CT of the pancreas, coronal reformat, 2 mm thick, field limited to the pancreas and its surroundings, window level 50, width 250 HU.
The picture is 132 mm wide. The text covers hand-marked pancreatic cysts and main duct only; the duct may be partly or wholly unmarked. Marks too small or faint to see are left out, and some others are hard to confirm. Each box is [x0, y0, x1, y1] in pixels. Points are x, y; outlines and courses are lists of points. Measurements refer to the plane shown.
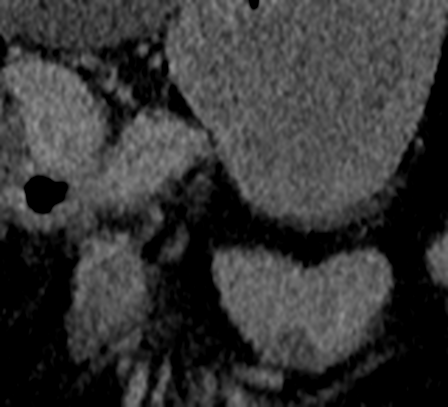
A cystic lesion is seen in the pancreas; it measures about 19 x 14 mm here. It measures about 5 HU. The edge of the cyst runs through 114,254 121,254 129,262 131,273 127,278 128,289 126,293 119,303 106,312 85,307 83,302 89,282 82,277 82,273 90,270 102,258.